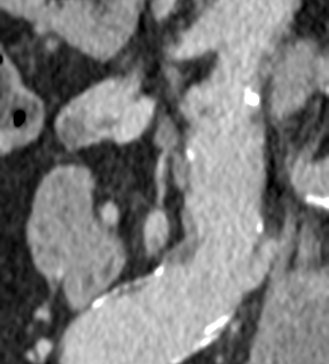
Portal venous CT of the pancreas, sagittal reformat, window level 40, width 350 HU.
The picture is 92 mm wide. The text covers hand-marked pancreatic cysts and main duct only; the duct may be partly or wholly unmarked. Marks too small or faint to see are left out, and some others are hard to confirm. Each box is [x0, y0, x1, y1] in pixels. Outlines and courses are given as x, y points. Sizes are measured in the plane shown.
{"cysts": "There is a pancreatic cystic lesion, measuring about 9 by 7 mm on this plane.", "measurements": "Its attenuation is about 35 HU. It lies less than 1 mm from the main pancreatic duct on this image.", "main duct": "The main duct crosses this plane, about 3 mm in diameter.", "position": "Position of the cyst: [62, 115, 85, 147]. Main duct: (82, 113).", "impression": "Pancreatic cystic lesion, up to 9 mm. Main duct up to about 3 mm wide where seen."}